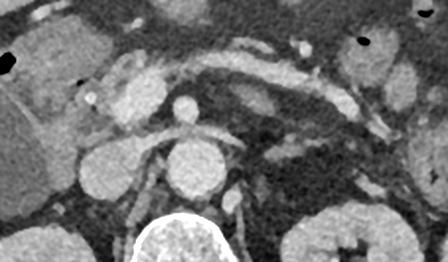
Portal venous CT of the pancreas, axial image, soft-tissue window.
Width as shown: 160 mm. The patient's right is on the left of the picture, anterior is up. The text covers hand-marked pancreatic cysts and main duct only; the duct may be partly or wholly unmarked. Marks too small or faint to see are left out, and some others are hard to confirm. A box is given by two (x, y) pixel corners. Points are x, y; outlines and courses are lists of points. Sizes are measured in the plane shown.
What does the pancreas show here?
Pancreatic cystic lesion, about 4 mm in this plane. It lies about 4 mm from the main duct. The main pancreatic duct is cut across, about 3 mm wide. Cyst at (128, 63). Main duct: (120, 83).